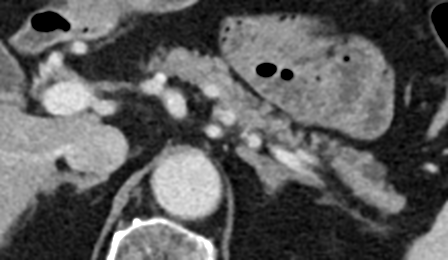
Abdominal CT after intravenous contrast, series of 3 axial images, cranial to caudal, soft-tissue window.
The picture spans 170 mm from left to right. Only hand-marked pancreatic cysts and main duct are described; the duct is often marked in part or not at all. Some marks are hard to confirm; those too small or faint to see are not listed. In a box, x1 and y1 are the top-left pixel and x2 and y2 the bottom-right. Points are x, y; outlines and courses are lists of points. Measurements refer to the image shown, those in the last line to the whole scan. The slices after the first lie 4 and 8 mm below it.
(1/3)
This slice shows a cystic lesion in the pancreas, about 11 x 8 mm. It measures about 5 HU. Position of the cyst: x1=358 y1=161 x2=385 y2=182.
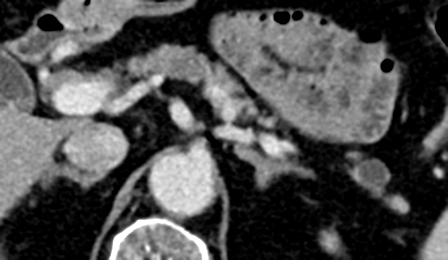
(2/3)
There is a pancreatic cystic lesion, measuring about 1.2 x 1.1 cm on this slice. It measures about 5 HU. Cyst at x1=359 y1=158 x2=387 y2=187.
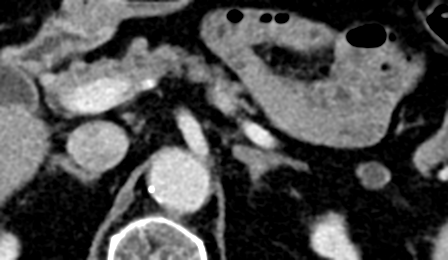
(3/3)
There is a pancreatic cystic lesion, measuring about 10 by 8 mm on this slice. Its attenuation is about 10 HU. Cyst: x1=363 y1=163 x2=383 y2=187.
Conclusion: One cystic lesion in the pancreas, 16 mm.